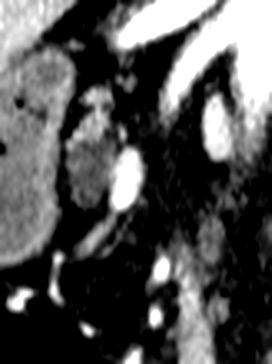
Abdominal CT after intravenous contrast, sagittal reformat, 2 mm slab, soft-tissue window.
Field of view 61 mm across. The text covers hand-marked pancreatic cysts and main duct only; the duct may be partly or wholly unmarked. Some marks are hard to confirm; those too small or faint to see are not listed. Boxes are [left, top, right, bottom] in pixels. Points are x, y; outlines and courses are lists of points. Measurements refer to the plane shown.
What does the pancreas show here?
A cyst is seen in the pancreas; it measures about 1.6 x 1.1 cm here. It measures about 15 HU. Outline of the cyst: 88,136 112,142 117,148 117,153 109,160 108,177 98,200 92,206 86,207 73,197 73,171 67,162 67,156 79,141.